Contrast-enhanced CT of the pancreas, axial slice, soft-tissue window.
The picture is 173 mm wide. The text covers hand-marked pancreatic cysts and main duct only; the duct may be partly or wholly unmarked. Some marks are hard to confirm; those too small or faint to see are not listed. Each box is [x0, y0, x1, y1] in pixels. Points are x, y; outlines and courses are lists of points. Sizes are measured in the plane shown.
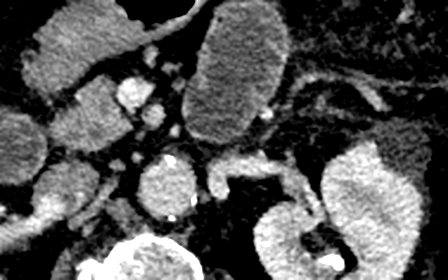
This slice does not pass through a cyst. The main duct crosses this plane, about 3 mm in diameter. Position of the main duct: (95, 133).